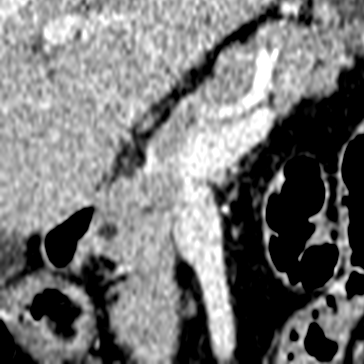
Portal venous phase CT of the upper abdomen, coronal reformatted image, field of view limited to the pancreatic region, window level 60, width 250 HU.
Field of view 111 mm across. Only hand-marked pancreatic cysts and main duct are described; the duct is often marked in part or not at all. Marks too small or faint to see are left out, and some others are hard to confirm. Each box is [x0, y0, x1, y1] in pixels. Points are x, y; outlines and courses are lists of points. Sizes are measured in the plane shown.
{"cysts": "This plane shows two cysts in the pancreas. From left to right on the picture: The first is about 8 by 6 mm. The second is about 5 mm.", "measurements": "The distance from the first to the main pancreatic duct is about 10 mm.", "main duct": "The main pancreatic duct is cut across, about 2 mm wide.", "position": "The edge of the first cyst runs through 109,213 112,214 110,218 116,227 116,234 109,239 104,239 96,234 96,230. Second cyst: [311, 57, 322, 72]. Position of the main duct: (147, 209).", "impression": "Two pancreatic cysts in this view. Main pancreatic duct up to about 2 mm in this view."}